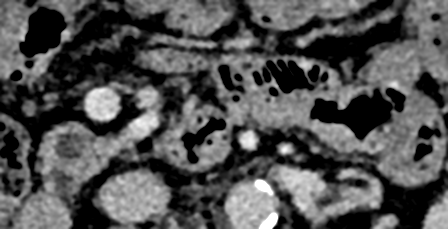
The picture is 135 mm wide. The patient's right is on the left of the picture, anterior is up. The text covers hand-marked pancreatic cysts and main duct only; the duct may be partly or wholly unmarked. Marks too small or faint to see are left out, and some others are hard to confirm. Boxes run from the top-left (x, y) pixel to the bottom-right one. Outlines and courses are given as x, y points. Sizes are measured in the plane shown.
Portal venous phase CT of the upper abdomen, axial slice, field limited to the pancreas and its surroundings, window level 60, width 250 HU.
- Cysts: A cystic lesion is seen in the pancreas; it measures about 9 x 8 mm here.
- Position: Outline of the cyst: 66,133 76,134 83,142 81,154 75,158 61,157 55,150 55,143 58,137.
- Impression: Pancreatic cystic lesion.